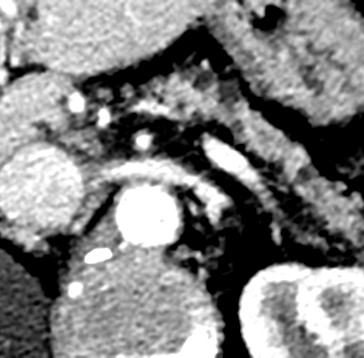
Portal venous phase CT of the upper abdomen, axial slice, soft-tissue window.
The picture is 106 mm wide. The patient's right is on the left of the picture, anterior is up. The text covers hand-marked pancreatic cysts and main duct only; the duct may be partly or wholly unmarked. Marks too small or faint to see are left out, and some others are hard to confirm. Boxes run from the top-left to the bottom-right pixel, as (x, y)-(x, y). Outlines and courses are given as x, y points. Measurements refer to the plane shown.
FINDINGS: There are four pancreatic cysts in view. They are listed from left to right, the upper first where one lies above another. The first measures about 7 by 5 mm. The second is about 9 x 7 mm. The third measures about 4 mm. The fourth measures about 6 x 5 mm. The first and second lie within 3 mm of each other; together they span about 15 x 9 mm. The second measures about 10 HU. Position of the first cyst: (193, 70)-(212, 89). Position of the second cyst: (217, 80)-(240, 109). Position of the third cyst: (236, 126). Fourth cyst at (296, 167)-(310, 183).
IMPRESSION: Four cystic lesions of the pancreas on this image.